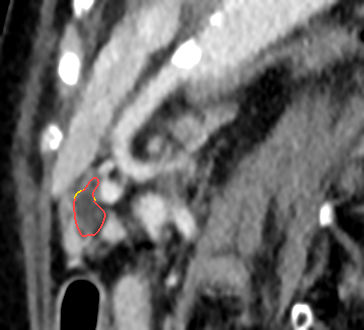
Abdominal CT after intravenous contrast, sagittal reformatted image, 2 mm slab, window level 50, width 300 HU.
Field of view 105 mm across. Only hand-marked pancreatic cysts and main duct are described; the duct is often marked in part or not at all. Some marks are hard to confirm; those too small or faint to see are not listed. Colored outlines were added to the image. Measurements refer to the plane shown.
On this image: The structure outlined in red is a cystic lesion of the pancreas. There is a pancreatic cyst, measuring about 17 by 9 mm on this plane. It measures about 5 HU, against about 70 HU in the tissue around it.
Impression: Pancreatic cyst.